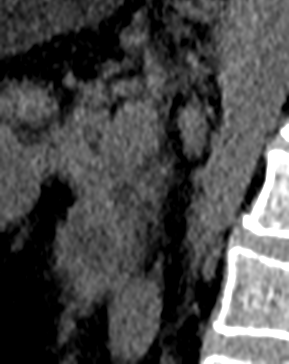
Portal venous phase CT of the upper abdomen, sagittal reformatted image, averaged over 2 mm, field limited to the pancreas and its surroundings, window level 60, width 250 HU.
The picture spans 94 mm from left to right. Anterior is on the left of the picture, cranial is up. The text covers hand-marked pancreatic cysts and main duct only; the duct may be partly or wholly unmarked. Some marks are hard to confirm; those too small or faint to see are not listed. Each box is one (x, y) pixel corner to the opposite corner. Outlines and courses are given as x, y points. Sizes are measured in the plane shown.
{"cysts": "A cyst is seen in the pancreas; it measures about 2.0 x 1.5 cm here.", "measurements": "It measures about 5 HU.", "position": "The edge of the cyst runs through 79,216 84,227 89,225 98,226 102,228 112,239 109,249 115,255 115,261 113,264 81,267 72,263 68,258 70,250 68,233 73,227 74,220.", "impression": "Cyst in the pancreas."}